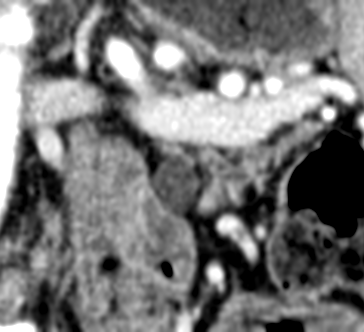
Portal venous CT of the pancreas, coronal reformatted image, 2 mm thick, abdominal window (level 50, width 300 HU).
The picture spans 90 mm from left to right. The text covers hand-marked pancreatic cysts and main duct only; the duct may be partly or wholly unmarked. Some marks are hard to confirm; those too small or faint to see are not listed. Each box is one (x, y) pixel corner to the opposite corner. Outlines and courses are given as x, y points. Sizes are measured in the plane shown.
- Cysts: A cyst is seen in the pancreas; it measures about 14 by 9 mm here.
- Measurements: It measures about 10 HU.
- Position: Cyst at (157, 158) to (194, 210).
- Impression: Cyst in the pancreas.